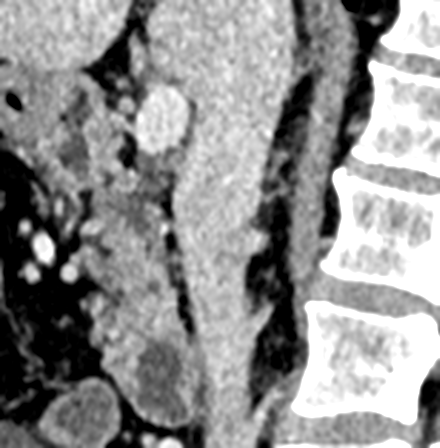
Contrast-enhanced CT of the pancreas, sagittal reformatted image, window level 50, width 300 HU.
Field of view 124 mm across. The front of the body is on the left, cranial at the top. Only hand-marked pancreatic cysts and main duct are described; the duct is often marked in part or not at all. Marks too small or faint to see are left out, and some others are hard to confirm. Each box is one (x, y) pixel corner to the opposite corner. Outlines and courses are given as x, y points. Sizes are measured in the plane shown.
Findings: There is a pancreatic cystic lesion, measuring about 1.4 x 1.1 cm on this plane. It measures about 15 HU, against about 65 HU in the tissue around it. Position of the cyst: (116, 189) to (154, 235).
Summary: Cystic lesion in the pancreas.